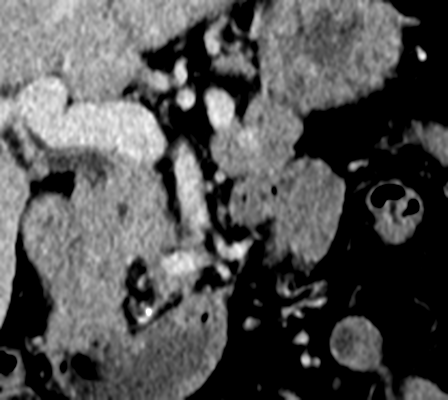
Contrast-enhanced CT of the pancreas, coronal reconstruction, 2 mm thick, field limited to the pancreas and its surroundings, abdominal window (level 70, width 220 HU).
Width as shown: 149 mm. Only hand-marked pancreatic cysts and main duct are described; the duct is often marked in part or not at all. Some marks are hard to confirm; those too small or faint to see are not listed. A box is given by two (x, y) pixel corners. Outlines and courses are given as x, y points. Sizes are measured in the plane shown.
On this image: No pancreatic cyst is seen on this plane. The main pancreatic duct is cut across, about 4 mm wide. Main duct: (122, 208).
Conclusion: Main pancreatic duct up to about 4 mm in this view.